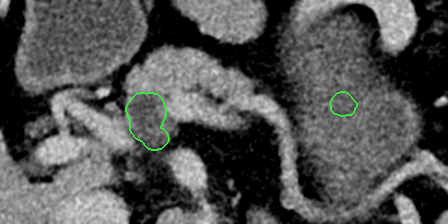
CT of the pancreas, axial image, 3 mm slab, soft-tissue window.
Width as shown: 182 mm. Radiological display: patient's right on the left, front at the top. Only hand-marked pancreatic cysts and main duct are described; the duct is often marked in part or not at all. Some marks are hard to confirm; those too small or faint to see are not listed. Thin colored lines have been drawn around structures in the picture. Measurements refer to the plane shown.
Description: The structures outlined in green are cystic lesions of the pancreas. There are two pancreatic cysts in view. From left to right on the picture: The first measures about 2.4 x 1.5 cm. The second is about 10 by 9 mm. The first measures about 15 HU.
Conclusion: Two pancreatic cysts in this view.